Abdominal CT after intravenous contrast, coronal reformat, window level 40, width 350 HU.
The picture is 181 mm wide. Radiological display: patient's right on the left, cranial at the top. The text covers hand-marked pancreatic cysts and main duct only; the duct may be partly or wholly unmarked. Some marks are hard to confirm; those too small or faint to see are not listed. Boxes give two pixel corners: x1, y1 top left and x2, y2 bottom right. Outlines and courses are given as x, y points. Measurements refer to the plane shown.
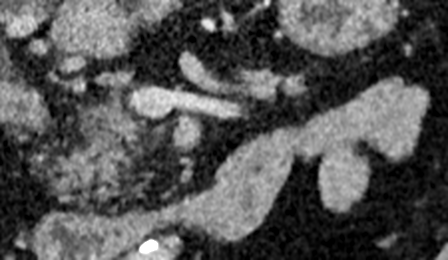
There is a pancreatic cystic lesion, measuring about 10 x 8 mm on this plane. Its attenuation is about -65 HU. The edge of the cyst runs through 73,129 78,131 88,142 89,145 86,148 82,149 77,146 72,149 69,148 68,134.